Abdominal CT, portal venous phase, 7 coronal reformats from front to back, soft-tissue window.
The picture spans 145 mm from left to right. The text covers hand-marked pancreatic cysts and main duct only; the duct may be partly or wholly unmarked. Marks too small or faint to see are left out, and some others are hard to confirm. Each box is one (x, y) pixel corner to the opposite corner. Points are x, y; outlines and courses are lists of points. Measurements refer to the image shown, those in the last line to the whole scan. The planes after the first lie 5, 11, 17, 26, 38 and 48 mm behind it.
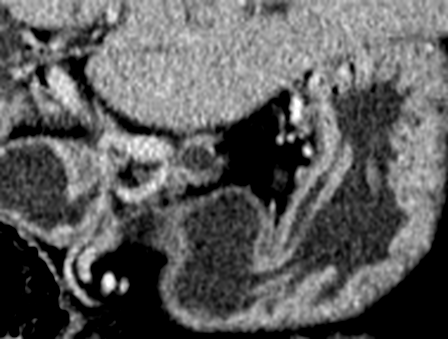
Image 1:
A cyst is seen in the pancreas; it measures about 1.2 x 1.0 cm here. Position of the cyst: (178, 144) to (214, 173).
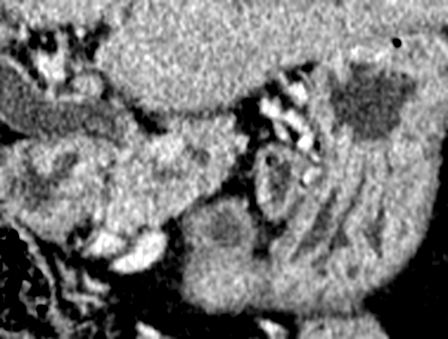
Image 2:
There is a pancreatic cyst, measuring about 10 by 6 mm on this plane. The main pancreatic duct is cut across, about 4 mm in caliber. Cyst at (185, 140) to (207, 165). Main duct: (176, 174).
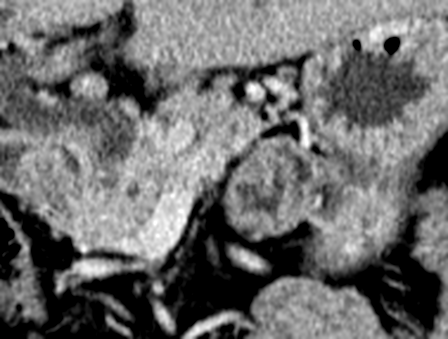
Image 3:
This plane does not pass through a cyst. The main pancreatic duct meets this plane in two places, about 4 mm in diameter. First duct segment: (133, 191). Position of the second duct segment: (234, 127).
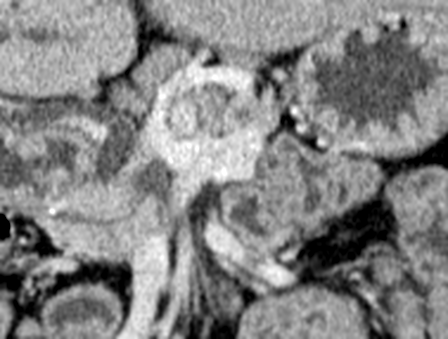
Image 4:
This plane shows a cyst in the pancreas, about 1.5 x 1.3 cm. The main duct crosses this plane, about 2 mm in caliber. Cyst: (133, 160) to (169, 199). Position of the main duct: (241, 113).
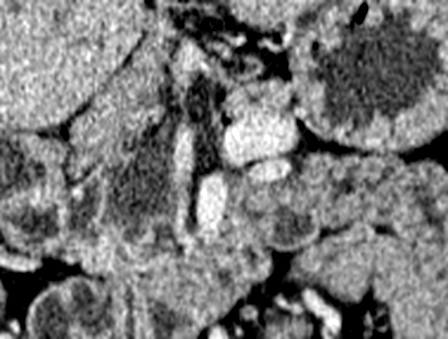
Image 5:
Pancreatic cyst, about 30 by 20 mm in this plane. The main duct crosses this plane, about 3 mm wide. Cyst: (101, 150) to (171, 240). Main duct: (253, 99).
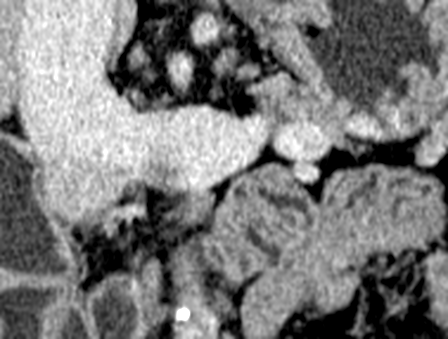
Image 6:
The main duct crosses this plane, about 3 mm in diameter. Main duct: (293, 94).
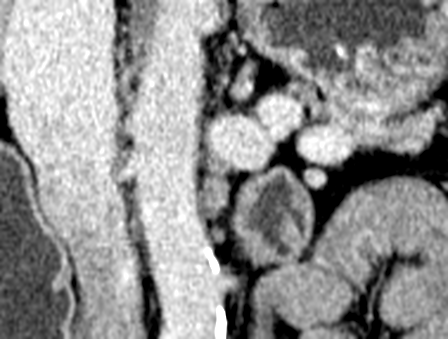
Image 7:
No pancreatic cyst is seen on this plane. The main pancreatic duct is cut across, about 2 mm wide. Main duct at (389, 140).
IMPRESSION: Two pancreatic cysts; the largest measures up to 34 mm. The main duct measures up to about 4 mm.